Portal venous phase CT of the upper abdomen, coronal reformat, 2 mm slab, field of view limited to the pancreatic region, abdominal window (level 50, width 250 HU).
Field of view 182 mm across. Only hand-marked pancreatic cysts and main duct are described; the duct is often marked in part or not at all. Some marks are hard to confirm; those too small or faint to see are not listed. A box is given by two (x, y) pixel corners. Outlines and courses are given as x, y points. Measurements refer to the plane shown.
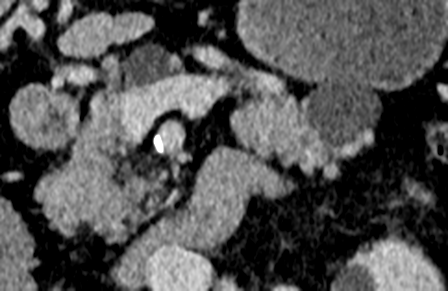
FINDINGS: This plane shows two cystic lesions in the pancreas. They are listed from left to right on the picture. The first is about 2.0 x 1.7 cm. The second is about 31 x 28 mm. The attenuation of the first is about 0 HU. The attenuation of the second is about 10 HU. First cyst: (125, 42)-(170, 85). Second cyst at (306, 77)-(380, 147).
IMPRESSION: Two cystic lesions of the pancreas on this image.